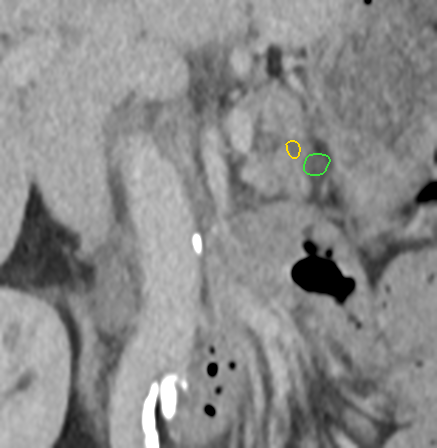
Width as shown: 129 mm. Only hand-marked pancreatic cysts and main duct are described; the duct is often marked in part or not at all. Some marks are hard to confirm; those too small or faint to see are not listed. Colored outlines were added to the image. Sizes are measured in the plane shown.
Portal venous phase CT of the upper abdomen, coronal reformat, averaged over 2 mm, field of view limited to the pancreatic region, soft-tissue window.
The structure outlined in green is a cystic lesion of the pancreas. The structure outlined in yellow is the main pancreatic duct. This plane shows a cystic lesion in the pancreas, about 8 x 6 mm. It lies about 3 mm from the main duct. The main pancreatic duct is cut across, about 3 mm in caliber.